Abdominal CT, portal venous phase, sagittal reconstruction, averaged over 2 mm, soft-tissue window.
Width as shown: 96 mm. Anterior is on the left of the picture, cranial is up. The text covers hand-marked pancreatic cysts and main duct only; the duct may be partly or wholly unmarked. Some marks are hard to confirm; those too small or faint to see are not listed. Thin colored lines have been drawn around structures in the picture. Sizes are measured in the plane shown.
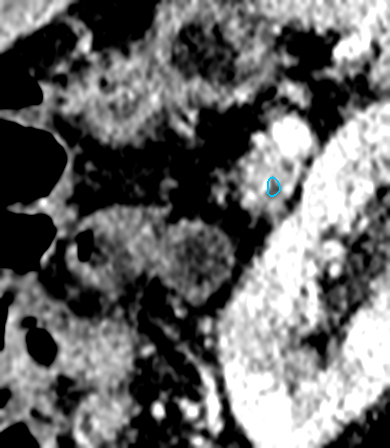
The structure outlined in blue is the main pancreatic duct. No pancreatic cyst is seen on this plane. The main pancreatic duct is cut across, about 3 mm in caliber.